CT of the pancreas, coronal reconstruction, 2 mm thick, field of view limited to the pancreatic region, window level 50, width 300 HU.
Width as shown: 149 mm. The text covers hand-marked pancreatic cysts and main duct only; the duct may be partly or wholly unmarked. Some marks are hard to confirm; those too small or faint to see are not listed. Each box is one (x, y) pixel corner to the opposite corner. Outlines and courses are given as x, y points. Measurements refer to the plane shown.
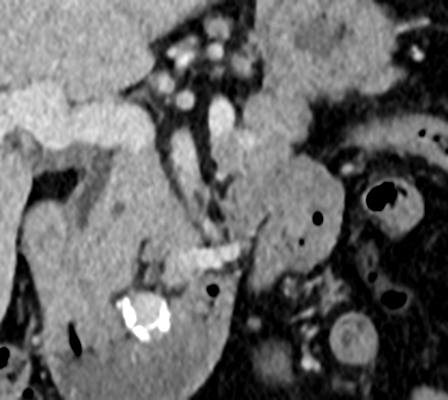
No pancreatic cyst is seen on this plane. The main duct crosses this plane, about 4 mm in diameter. Main duct: (118, 209).